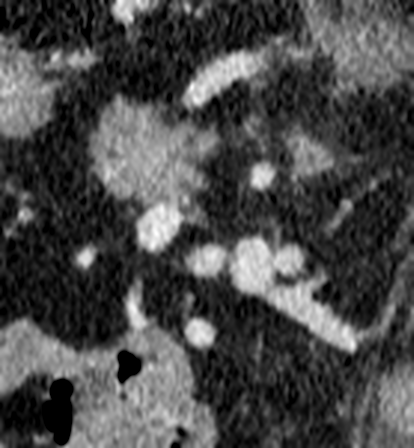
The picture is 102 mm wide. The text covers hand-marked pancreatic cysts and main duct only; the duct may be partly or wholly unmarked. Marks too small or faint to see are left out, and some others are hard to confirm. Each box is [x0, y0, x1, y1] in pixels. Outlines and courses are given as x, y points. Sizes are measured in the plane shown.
CT of the pancreas, sagittal reformatted image, abdominal window (level 40, width 350 HU).
- Cysts: A cyst is seen in the pancreas; it measures about 3 mm here.
- Position: Cyst: (111, 154).
- Impression: 3 mm cyst in the pancreas.